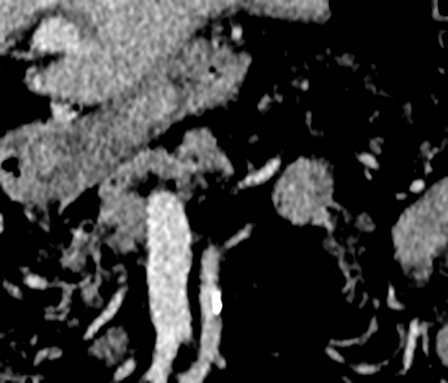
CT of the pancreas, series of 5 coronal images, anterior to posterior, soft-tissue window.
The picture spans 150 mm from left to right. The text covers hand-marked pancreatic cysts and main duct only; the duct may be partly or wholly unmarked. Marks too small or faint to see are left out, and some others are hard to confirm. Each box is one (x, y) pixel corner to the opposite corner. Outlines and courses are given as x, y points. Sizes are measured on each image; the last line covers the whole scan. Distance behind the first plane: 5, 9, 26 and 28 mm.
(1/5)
A cyst is seen in the pancreas; it measures about 4 mm here. Position of the cyst: (113, 181).
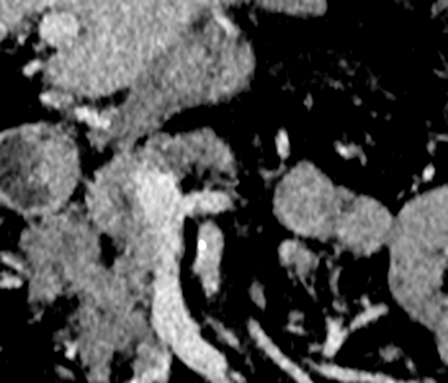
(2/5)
This plane shows a cyst in the pancreas, about 5 mm. Cyst at (100, 309).
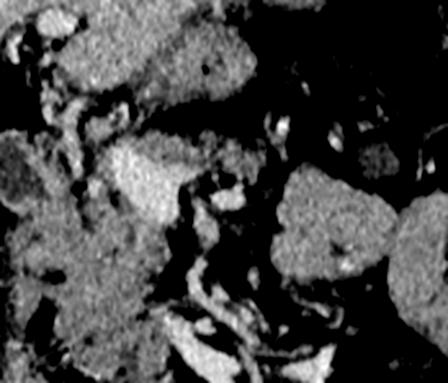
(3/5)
This plane shows two cysts in the pancreas. From left to right on the picture: The first is about 5 mm. The second is about 14 by 10 mm. Position of the first cyst: (113, 247) to (117, 261). Second cyst at (359, 149) to (401, 179).
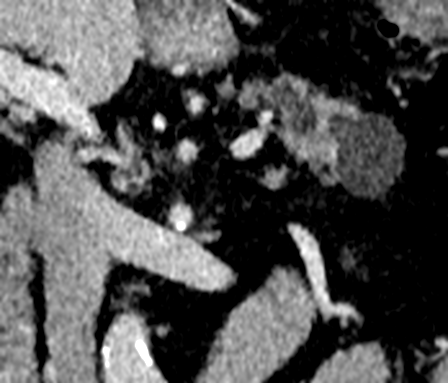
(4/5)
Two pancreatic cysts are seen on this plane. They are listed from left to right on the picture. The first is about 20 by 10 mm. The second is about 32 by 24 mm. Position of the first cyst: (274, 83) to (317, 136). Second cyst at (327, 115) to (406, 200).
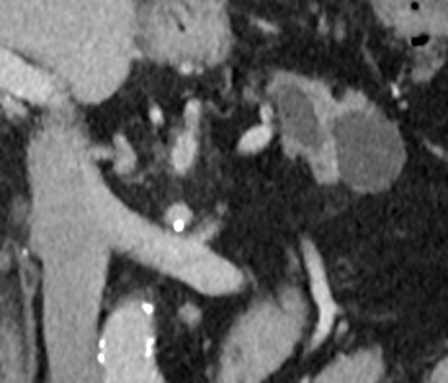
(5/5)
This plane shows two cysts in the pancreas. They are listed from left to right on the picture. The first measures about 2.5 x 1.0 cm. The second measures about 30 by 24 mm. The first and second are under 3 mm apart and together measure about 50 x 25 mm. Position of the first cyst: (277, 81) to (324, 150). Position of the second cyst: (329, 109) to (406, 193).
Impression: Five pancreatic cysts; the largest measures up to 37 mm.